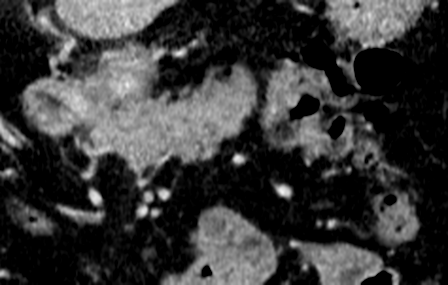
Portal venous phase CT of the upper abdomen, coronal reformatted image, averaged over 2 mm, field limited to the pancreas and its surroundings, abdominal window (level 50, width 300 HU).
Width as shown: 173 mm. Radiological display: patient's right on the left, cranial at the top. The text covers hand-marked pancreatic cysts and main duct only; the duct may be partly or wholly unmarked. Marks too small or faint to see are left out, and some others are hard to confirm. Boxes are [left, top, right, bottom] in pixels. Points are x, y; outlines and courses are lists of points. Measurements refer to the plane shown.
{"main duct": "The main pancreatic duct meets this plane in two places, about 2 mm in diameter.", "position": "Position of the first duct segment: (120, 127). Position of the second duct segment: (183, 119).", "impression": "Main pancreatic duct up to about 2 mm in this view."}